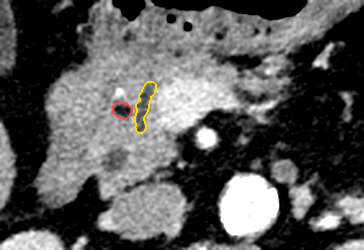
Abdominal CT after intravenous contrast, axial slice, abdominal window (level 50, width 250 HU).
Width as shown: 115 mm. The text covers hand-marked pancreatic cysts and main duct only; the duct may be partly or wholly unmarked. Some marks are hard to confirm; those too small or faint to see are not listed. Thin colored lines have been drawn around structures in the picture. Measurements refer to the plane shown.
FINDINGS: The structure outlined in red is a cystic lesion of the pancreas. The yellow outline marks the main pancreatic duct. Pancreatic cyst, about 6 by 4 mm in this plane. The main duct can be followed for about 15 mm on this slice, about 3 mm in diameter.
Impression: Pancreatic cyst. Main pancreatic duct up to about 3 mm in this view.